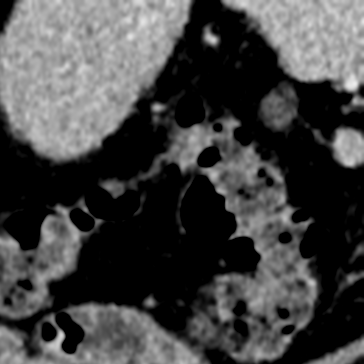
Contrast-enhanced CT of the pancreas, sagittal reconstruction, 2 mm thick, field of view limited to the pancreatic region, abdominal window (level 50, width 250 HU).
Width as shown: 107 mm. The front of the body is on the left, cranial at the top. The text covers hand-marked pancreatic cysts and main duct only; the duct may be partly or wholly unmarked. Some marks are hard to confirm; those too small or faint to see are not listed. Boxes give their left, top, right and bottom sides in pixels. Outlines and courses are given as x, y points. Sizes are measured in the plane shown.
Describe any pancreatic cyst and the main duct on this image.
Pancreatic cystic lesion, about 13 by 11 mm in this plane. Position of the cyst: left=260, top=87, right=296, bottom=130.